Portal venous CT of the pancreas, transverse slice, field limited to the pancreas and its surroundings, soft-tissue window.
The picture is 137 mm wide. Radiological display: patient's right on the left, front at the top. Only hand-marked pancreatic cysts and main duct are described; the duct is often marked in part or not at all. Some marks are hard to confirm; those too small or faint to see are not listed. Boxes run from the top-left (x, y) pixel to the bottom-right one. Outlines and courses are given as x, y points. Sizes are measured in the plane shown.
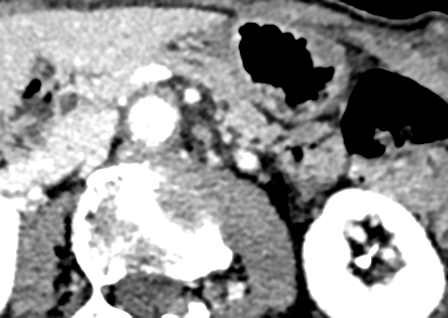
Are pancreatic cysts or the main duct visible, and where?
This slice does not pass through a cyst. The main pancreatic duct runs in this plane for about 7 mm, about 2 mm wide. Course of the main duct: 190,61 200,64.